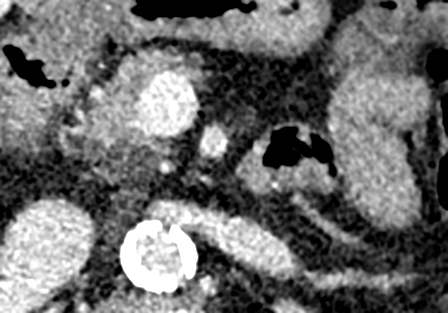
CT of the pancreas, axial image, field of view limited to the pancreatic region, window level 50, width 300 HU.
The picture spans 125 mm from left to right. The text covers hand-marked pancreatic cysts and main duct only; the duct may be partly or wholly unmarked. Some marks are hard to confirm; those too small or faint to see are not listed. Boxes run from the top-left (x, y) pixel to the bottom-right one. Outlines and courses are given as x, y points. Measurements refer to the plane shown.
FINDINGS: The main duct crosses this plane, about 3 mm in diameter. Main duct: (136, 81).
IMPRESSION: Main pancreatic duct up to about 3 mm in this view.